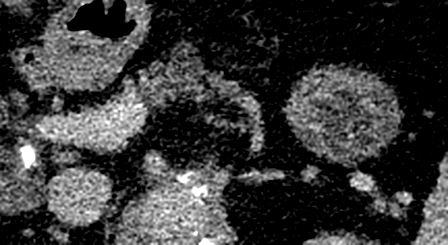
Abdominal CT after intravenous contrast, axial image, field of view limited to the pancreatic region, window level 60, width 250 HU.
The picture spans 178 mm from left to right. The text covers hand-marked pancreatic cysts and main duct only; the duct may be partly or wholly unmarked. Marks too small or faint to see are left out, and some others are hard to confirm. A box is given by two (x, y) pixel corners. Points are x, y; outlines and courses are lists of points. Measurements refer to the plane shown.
{"cysts": "There is a pancreatic cyst, measuring about 13 x 11 mm on this slice.", "measurements": "It measures about 5 HU.", "position": "Cyst at (171, 46)-(196, 76).", "impression": "Pancreatic cyst."}